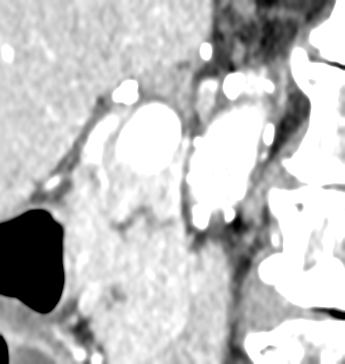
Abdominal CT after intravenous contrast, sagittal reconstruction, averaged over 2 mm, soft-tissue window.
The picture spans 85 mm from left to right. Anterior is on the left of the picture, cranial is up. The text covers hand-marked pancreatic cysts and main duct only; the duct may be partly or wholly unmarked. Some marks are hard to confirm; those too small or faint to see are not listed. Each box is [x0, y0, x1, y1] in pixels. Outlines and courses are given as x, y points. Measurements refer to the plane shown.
Description: Pancreatic cystic lesion, about 6 x 4 mm in this plane. The main duct crosses this plane, about 3 mm in caliber. Cyst at [100, 287, 124, 306]. Main duct at (122, 227).
Summary: Pancreatic cystic lesion. Main pancreatic duct up to about 3 mm in this view.